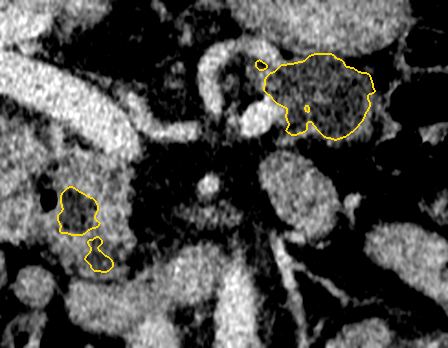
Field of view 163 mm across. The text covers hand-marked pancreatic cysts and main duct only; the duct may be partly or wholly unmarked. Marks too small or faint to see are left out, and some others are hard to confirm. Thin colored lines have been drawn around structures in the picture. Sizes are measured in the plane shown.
Portal venous CT of the pancreas, coronal reconstruction, 2 mm thick, field of view limited to the pancreatic region, soft-tissue window.
{"outlines": "The yellow outlines mark pancreatic cysts.", "cysts": "Four cystic areas are seen in the pancreas on this plane. From left to right on the picture: The first is about 18 by 16 mm. The second is about 13 x 7 mm. The third is about 4 mm. The fourth is about 40 x 30 mm. The third and fourth belong to a single lesion that the plane cuts more than once. The first and second are parts of one lesion that join on other planes.", "measurements": "The attenuation of the first is about 5 HU. The attenuation of the fourth is about 10 HU.", "impression": "Two pancreatic cysts in this view."}